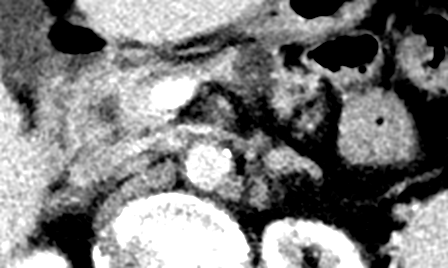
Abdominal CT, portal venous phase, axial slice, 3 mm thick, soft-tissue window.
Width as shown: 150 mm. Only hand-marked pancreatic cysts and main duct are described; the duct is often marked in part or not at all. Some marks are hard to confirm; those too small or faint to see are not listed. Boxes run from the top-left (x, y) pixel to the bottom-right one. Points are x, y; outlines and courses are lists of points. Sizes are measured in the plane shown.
Pancreatic cystic lesion, about 18 x 15 mm in this plane. Its attenuation is about 15 HU. A 10 mm stretch of the main pancreatic duct lies in the plane, about 2 mm in caliber. Outline of the cyst: 251,45 257,45 268,51 271,54 274,63 270,76 275,83 270,93 261,98 246,94 238,79 231,72 231,65 239,51. The main duct runs through 143,80 164,73.